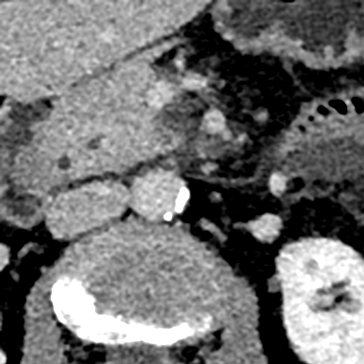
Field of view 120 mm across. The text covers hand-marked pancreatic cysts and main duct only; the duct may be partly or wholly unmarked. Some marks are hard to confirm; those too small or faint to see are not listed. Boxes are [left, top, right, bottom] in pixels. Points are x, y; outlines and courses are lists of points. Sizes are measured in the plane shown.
Abdominal CT, portal venous phase, axial slice, field of view limited to the pancreatic region, soft-tissue window.
Findings: A cyst is seen in the pancreas; it measures about 5 mm here. The main duct crosses this plane, about 3 mm in diameter. Cyst at (63, 163). Main duct: (93, 143).
Impression: 5 mm cyst in the pancreas. Main duct up to about 3 mm wide where seen.